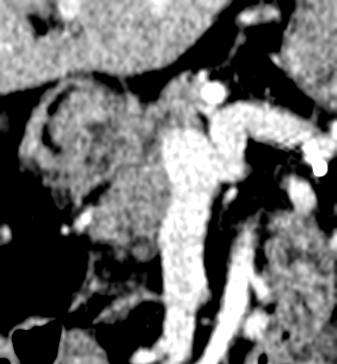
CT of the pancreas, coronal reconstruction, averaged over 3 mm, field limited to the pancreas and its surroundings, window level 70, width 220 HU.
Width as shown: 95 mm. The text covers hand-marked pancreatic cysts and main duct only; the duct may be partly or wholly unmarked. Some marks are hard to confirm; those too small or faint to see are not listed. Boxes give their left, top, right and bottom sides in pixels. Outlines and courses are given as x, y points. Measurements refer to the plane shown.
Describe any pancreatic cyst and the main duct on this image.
There is a pancreatic cyst, measuring about 4 mm on this plane. The distance from it to the main pancreatic duct is about 8 mm. The main pancreatic duct is cut across, about 2 mm in caliber. Cyst at (148, 145). Position of the main duct: (166, 114).